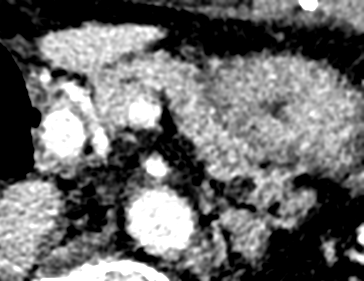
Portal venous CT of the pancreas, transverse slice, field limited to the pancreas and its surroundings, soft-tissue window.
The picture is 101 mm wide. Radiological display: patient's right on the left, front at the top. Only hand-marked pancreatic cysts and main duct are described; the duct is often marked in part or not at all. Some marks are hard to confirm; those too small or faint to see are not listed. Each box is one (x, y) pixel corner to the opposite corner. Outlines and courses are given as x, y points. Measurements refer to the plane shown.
On this image: A cyst is seen in the pancreas; it measures about 9 by 8 mm here. Its attenuation is about 0 HU; the surrounding tissue measures about 80 HU. The main duct crosses this plane, about 2 mm wide. Outline of the cyst: 243,174 251,176 257,183 252,201 247,204 234,198 227,189 229,181 234,176. Main duct: (125, 81).
Conclusion: Cyst in the pancreas. Main pancreatic duct up to about 2 mm in this view.